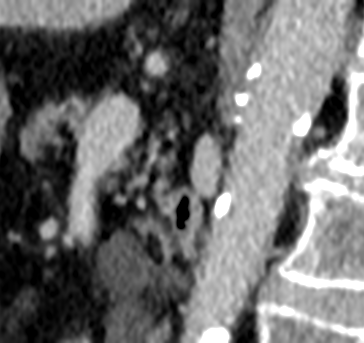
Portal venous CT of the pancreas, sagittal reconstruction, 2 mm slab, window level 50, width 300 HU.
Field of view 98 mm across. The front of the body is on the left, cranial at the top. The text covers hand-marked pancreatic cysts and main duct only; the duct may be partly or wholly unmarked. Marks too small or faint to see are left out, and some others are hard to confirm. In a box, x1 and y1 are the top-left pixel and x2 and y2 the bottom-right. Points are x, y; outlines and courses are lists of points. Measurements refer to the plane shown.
This plane shows a cystic lesion in the pancreas, about 3.0 x 2.0 cm. It is cut off by the edge of the picture. It measures about 0 HU. Outline of the cyst: 111,235 132,236 137,249 148,257 149,263 153,268 177,269 180,273 176,279 157,280 146,294 143,305 149,313 150,322 142,342 105,342 111,331 108,311 112,296 104,278 102,257 108,246 108,238.